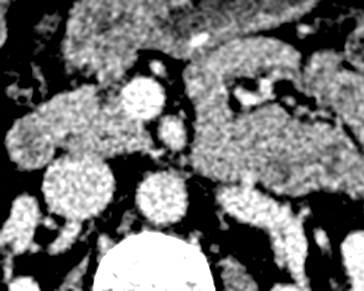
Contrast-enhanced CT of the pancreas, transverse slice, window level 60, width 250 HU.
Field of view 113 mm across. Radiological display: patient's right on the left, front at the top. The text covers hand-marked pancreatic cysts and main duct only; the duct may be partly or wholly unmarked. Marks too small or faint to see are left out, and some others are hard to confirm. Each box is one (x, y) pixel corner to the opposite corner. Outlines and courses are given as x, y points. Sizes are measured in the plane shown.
On this image: There is a pancreatic cystic lesion, measuring about 11 by 7 mm on this slice. Outline of the cyst: 108,72 111,72 119,79 121,85 118,87 118,95 111,96 100,106 97,102 96,91 106,83.
Impression: Pancreatic cystic lesion, up to 11 mm.